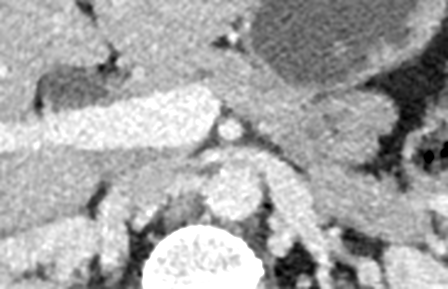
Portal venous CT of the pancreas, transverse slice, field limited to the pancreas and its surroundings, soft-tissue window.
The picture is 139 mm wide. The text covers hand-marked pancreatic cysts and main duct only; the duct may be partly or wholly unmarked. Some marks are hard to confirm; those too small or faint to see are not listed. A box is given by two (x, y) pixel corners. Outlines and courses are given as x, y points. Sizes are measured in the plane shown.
- Cysts: No pancreatic cyst is seen on this slice.
- Main duct: The main duct crosses this plane, about 3 mm in caliber.
- Position: Main duct at (200, 74).
- Impression: Main pancreatic duct up to about 3 mm in this view.